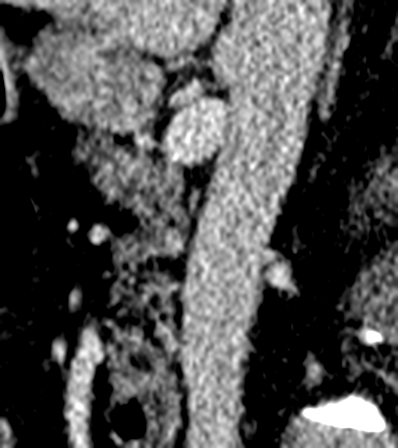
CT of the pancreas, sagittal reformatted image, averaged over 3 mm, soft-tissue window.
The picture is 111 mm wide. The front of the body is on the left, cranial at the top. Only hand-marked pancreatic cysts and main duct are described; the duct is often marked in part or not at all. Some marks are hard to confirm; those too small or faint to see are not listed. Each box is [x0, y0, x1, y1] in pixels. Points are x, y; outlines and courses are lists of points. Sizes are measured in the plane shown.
This plane shows a cystic lesion in the pancreas, about 11 x 9 mm. Outline of the cyst: 95,130 102,131 109,137 99,145 106,159 92,162 77,159 77,155 82,155 85,152 77,146 78,138 81,135.